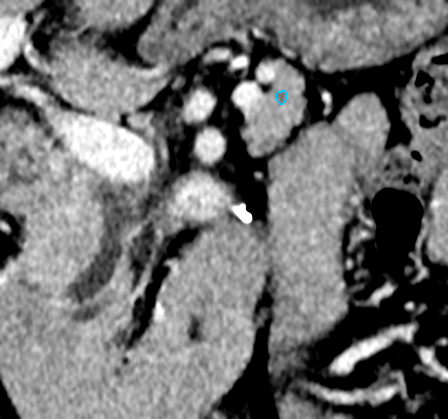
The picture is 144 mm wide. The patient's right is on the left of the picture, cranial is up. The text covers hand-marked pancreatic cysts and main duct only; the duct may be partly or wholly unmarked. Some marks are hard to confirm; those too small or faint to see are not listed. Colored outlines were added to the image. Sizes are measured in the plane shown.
Abdominal CT after intravenous contrast, coronal reformat, 2 mm thick, field limited to the pancreas and its surroundings, window level 70, width 220 HU.
- Outlines: The blue outline marks the main pancreatic duct.
- Cysts: This plane does not pass through a cyst.
- Main duct: The main pancreatic duct is cut across, about 3 mm in diameter.
- Impression: Main pancreatic duct up to about 3 mm in this view.